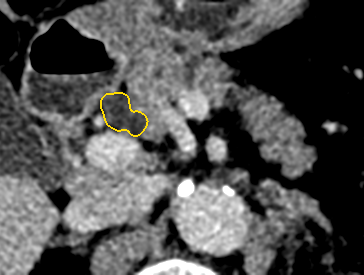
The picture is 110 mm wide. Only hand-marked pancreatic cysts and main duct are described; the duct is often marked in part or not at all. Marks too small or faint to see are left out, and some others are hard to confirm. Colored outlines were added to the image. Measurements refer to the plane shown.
Abdominal CT, portal venous phase, axial image, field of view limited to the pancreatic region, window level 70, width 220 HU.
The structure outlined in yellow is a cystic lesion of the pancreas. Pancreatic cyst, about 1.6 x 1.0 cm in this plane. It measures about 15 HU, against about 65 HU in the tissue around it.